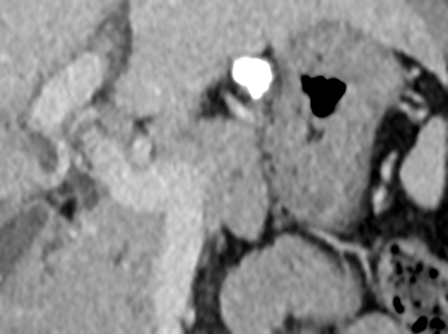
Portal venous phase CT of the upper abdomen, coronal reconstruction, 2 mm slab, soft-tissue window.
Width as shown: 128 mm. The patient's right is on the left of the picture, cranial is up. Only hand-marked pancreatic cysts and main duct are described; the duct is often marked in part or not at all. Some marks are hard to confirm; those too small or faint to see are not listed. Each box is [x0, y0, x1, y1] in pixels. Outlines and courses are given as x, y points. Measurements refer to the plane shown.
The main duct is cut in two separate segments on this plane, about 3 mm in diameter. Position of the first duct segment: (119, 257). Second duct segment: (235, 174).